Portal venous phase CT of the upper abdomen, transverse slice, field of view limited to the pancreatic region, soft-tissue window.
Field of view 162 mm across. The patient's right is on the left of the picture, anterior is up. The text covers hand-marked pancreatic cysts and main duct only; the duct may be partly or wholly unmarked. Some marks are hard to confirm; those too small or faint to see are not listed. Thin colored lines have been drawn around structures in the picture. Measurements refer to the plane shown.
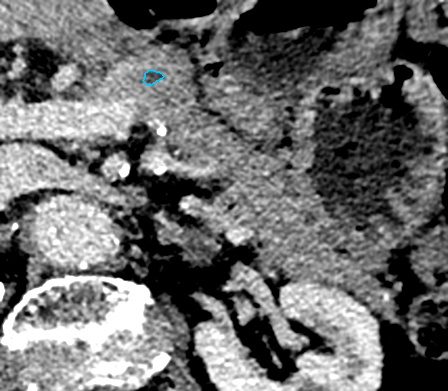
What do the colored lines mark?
The blue outline marks the main pancreatic duct. No pancreatic cyst is seen on this slice. The main duct crosses this plane, about 2 mm wide.